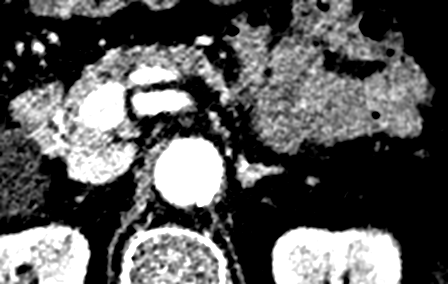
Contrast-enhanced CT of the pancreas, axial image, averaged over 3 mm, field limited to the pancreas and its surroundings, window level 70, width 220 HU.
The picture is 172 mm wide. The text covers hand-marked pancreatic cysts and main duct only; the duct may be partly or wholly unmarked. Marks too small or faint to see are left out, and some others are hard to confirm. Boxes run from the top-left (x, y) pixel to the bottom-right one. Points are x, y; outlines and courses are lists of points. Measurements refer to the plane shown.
There is a pancreatic cyst, measuring about 10 x 6 mm on this slice. Position of the cyst: (300, 148) to (324, 163).